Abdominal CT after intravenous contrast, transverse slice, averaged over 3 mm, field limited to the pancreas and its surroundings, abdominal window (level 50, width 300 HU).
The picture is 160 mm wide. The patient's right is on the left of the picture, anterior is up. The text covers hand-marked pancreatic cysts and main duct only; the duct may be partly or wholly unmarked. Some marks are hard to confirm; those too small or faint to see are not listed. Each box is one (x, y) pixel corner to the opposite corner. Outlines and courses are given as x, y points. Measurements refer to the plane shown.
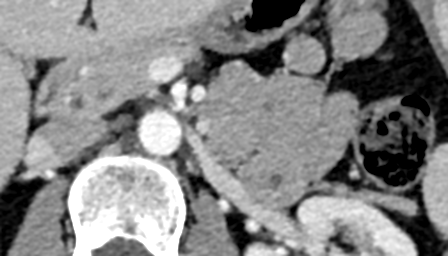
{"cysts": "A cyst is seen in the pancreas; it measures about 5 mm here.", "main duct": "The main pancreatic duct is cut across, about 3 mm in diameter.", "position": "Cyst: (269, 174) to (281, 186). Position of the main duct: (102, 96).", "impression": "Pancreatic cyst. Main duct up to about 3 mm wide where seen."}